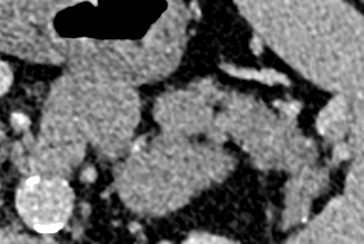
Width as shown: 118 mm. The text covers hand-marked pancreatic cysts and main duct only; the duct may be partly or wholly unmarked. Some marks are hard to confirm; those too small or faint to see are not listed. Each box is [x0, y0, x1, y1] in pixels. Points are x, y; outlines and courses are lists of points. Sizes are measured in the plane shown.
Portal venous phase CT of the upper abdomen, axial slice, abdominal window (level 50, width 300 HU).
On this image: Pancreatic cyst, about 5 mm in this plane. Cyst: [212, 101, 225, 115].
Summary: Pancreatic cyst, up to 5 mm.